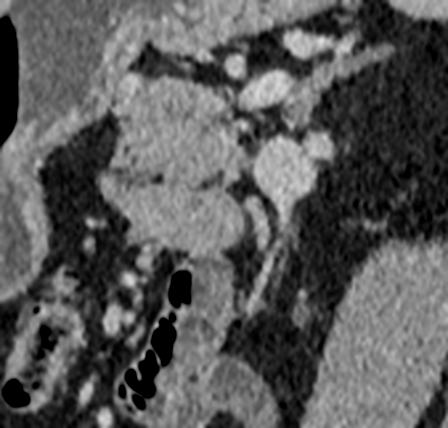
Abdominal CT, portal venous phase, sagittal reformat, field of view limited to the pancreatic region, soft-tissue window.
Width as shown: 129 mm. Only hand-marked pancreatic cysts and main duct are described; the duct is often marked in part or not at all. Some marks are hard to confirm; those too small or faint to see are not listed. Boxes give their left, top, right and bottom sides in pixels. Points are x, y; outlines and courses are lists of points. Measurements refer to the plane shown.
FINDINGS: No pancreatic cyst is seen on this plane. The main duct crosses this plane, about 2 mm wide. Main duct: (151, 121).
Impression: Main pancreatic duct up to about 2 mm in this view.